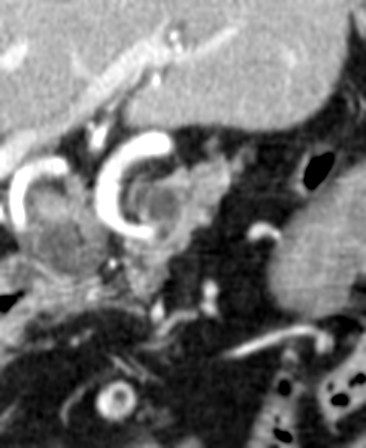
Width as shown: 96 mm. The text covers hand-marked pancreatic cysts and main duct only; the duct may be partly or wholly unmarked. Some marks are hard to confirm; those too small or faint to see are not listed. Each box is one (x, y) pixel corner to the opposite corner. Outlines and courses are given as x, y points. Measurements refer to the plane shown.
Contrast-enhanced CT of the pancreas, coronal reformatted image, 2 mm thick, field of view limited to the pancreatic region, abdominal window (level 40, width 350 HU).
This plane shows a cystic lesion in the pancreas, about 14 by 11 mm. Its attenuation is about 15 HU. Position of the cyst: (136, 183) to (181, 226).